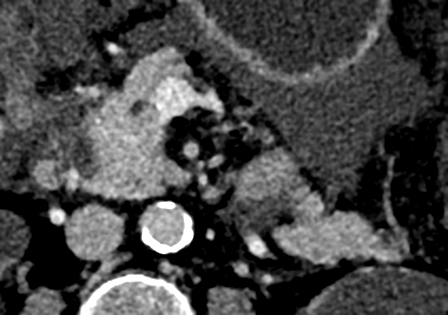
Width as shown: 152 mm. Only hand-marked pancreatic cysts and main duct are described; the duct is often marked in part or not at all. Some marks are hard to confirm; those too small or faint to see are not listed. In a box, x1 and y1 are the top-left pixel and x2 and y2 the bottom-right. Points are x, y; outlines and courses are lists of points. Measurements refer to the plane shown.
Portal venous phase CT of the upper abdomen, axial slice, averaged over 3 mm, field limited to the pancreas and its surroundings, soft-tissue window.
No pancreatic cyst is seen on this slice. The main pancreatic duct is cut across, about 4 mm in diameter. Position of the main duct: (136, 108).